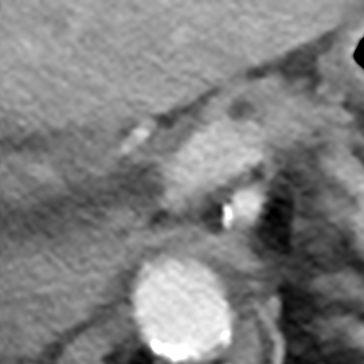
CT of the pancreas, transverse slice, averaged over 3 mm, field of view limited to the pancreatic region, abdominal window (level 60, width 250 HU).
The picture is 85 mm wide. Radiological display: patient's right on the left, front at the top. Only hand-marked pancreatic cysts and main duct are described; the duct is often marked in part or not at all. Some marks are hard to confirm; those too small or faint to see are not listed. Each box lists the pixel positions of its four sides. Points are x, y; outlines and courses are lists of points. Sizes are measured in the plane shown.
Description: A cystic lesion is seen in the pancreas; it measures about 5 mm here. Position of the cyst: (238, 109).
IMPRESSION: Cystic lesion in the pancreas.